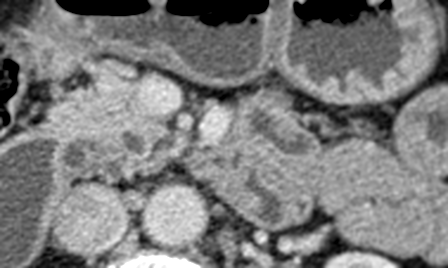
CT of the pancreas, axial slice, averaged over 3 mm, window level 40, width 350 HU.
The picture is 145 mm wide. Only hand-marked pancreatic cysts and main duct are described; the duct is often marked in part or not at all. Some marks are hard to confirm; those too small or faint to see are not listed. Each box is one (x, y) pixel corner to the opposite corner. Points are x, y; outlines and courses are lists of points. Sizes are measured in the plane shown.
{"cysts": "A cystic lesion is seen in the pancreas; it measures about 7 x 5 mm here.", "position": "Cyst: (123, 133) to (139, 150).", "impression": "Cystic lesion in the pancreas."}